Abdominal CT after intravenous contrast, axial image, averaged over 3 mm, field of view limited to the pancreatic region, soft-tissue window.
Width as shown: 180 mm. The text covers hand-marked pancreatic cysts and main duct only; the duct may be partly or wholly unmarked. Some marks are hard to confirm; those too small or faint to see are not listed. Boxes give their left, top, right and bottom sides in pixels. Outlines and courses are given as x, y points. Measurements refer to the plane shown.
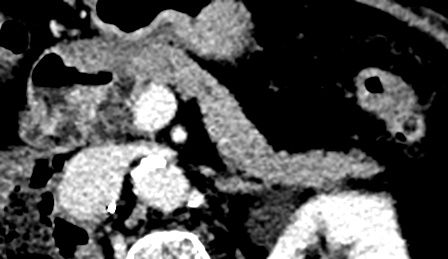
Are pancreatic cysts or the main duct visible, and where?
Pancreatic cyst, about 8 x 7 mm in this plane. Its attenuation is about 0 HU; the surrounding tissue measures about 70 HU. The main pancreatic duct meets this plane in two places, about 3 mm in caliber. Position of the cyst: left=115, top=78, right=132, bottom=96. First duct segment at (146, 82). Second duct segment at (208, 89).